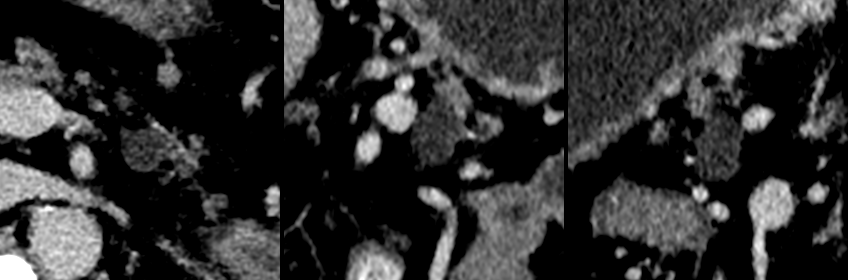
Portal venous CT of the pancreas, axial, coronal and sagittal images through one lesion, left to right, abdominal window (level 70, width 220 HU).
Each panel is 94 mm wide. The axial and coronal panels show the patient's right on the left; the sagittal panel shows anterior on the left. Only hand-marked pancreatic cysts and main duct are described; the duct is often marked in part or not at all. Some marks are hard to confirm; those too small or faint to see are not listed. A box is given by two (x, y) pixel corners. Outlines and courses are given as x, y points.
{"lesion": "All three panels show a cystic lesion in the pancreas. Here it spans about 16 mm from side to side, 15 mm from front to back and 25 mm from top to bottom.", "measurements": "Its attenuation is about 5 HU.", "position": "Position of the cyst on the axial panel: (122, 128)-(166, 171). Cyst on the coronal panel: (410, 94)-(457, 167). Cyst on the sagittal panel at (695, 109)-(740, 183).", "impression": "Pancreatic cystic lesion, up to 25 mm."}